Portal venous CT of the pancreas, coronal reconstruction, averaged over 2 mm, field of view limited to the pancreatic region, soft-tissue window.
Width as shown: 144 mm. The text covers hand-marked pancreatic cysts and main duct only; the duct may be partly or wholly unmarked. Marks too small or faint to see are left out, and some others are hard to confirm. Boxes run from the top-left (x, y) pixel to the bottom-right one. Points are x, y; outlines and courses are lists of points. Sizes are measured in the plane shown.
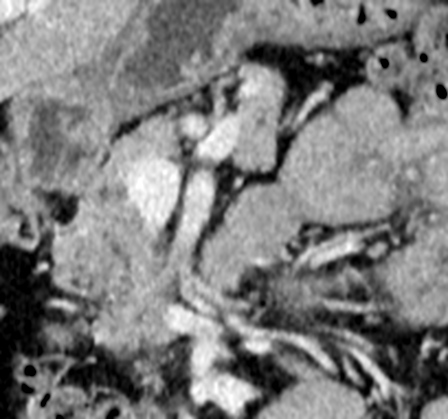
The main duct is cut in two separate segments on this plane, about 3 mm in diameter. First duct segment at (102, 195). Position of the second duct segment: (261, 120).